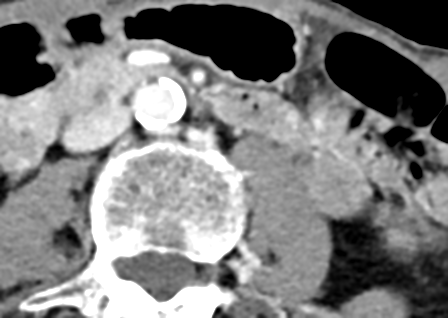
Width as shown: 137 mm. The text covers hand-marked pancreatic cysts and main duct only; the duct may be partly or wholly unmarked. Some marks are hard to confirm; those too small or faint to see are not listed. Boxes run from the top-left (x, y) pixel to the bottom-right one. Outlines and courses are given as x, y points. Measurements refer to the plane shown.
Abdominal CT after intravenous contrast, axial slice, 4 mm thick, field limited to the pancreas and its surroundings, window level 50, width 300 HU.
Findings: No pancreatic cyst is seen on this slice. The main pancreatic duct is cut across, about 3 mm in caliber. Main duct: (98, 95).
Summary: Main duct up to about 3 mm wide where seen.